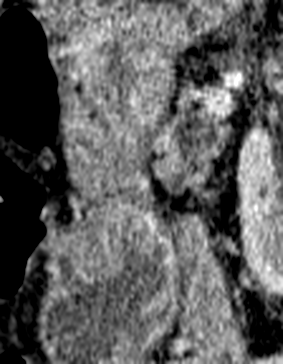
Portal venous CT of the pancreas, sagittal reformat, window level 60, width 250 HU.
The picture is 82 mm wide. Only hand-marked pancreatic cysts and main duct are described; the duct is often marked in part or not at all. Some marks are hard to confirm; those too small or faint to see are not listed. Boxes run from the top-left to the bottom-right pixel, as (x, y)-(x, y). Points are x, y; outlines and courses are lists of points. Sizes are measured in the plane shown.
This plane shows a cyst in the pancreas, about 17 x 13 mm. Its attenuation is about 20 HU; the surrounding tissue measures about 55 HU. The edge of the cyst runs through (190, 114) (195, 119) (193, 127) (197, 134) (213, 132) (216, 136) (215, 143) (206, 148) (199, 156) (199, 168) (195, 172) (183, 169) (180, 164) (181, 150) (171, 137).